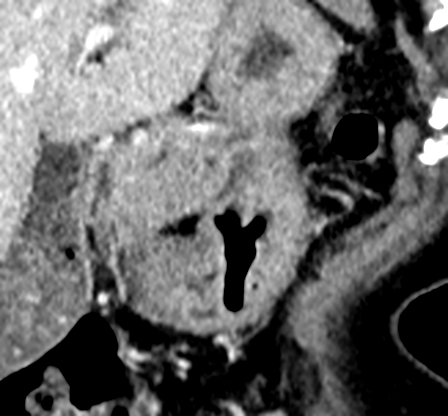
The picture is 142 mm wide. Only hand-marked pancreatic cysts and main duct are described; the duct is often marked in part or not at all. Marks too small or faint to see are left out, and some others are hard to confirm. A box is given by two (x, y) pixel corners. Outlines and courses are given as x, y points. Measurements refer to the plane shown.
CT of the pancreas, coronal reformat, 3 mm slab, field limited to the pancreas and its surroundings, window level 60, width 250 HU.
This plane does not pass through a cyst. The main duct is cut in two separate segments on this plane, about 4 mm in diameter. First duct segment: (163, 155). Second duct segment: (211, 162).